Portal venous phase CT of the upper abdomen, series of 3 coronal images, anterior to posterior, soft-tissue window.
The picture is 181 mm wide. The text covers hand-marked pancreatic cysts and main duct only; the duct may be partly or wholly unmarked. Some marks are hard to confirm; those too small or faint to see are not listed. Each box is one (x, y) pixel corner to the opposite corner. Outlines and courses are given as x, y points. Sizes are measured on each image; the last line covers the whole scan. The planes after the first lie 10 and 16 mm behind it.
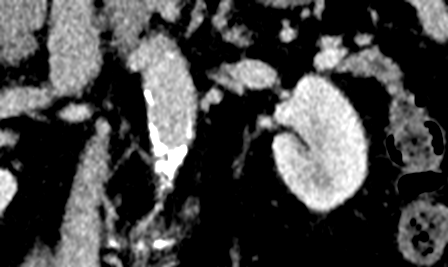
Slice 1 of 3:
A cystic lesion is seen in the pancreas; it measures about 7 by 4 mm here. Position of the cyst: (372, 59) to (386, 71).
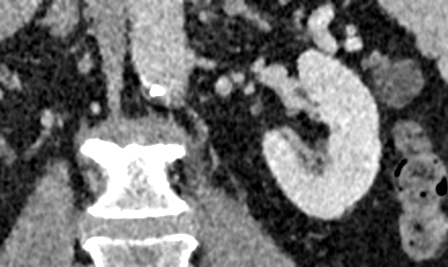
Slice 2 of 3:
Pancreatic cystic lesion, about 2.2 x 2.0 cm in this plane. Cyst: (371, 60) to (422, 109).
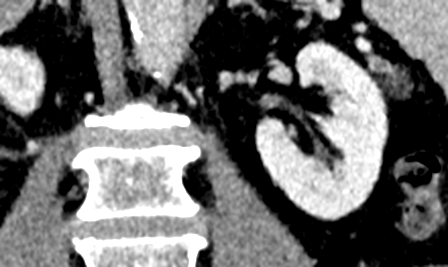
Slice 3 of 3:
Pancreatic cystic lesion, about 15 x 12 mm in this plane. Position of the cyst: (382, 65) to (410, 100).
Summary: The largest cystic lesion measures up to 31 mm.